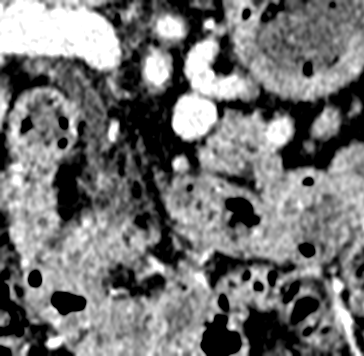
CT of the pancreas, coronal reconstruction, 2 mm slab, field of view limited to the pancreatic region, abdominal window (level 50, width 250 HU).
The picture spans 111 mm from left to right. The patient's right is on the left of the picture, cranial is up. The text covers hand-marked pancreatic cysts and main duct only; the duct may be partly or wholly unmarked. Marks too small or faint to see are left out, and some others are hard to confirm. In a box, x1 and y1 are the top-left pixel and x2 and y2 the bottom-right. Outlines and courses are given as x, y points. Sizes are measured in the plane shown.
Findings: This plane shows a cystic lesion in the pancreas, about 13 by 5 mm. The edge of the cyst runs through 116,184 129,185 139,192 139,198 137,200 100,199 100,192.
Summary: 13 mm cystic lesion in the pancreas.